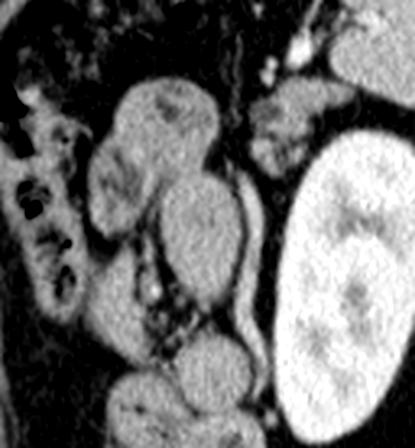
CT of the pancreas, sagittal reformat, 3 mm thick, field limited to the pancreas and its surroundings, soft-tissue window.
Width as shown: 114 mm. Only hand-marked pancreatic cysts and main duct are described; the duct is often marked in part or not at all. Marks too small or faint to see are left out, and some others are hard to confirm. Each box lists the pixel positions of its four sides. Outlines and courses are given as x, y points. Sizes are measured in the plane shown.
- Cysts: Pancreatic cyst, about 9 mm in this plane.
- Measurements: It measures about 10 HU.
- Position: Position of the cyst: left=251, top=98, right=281, bottom=129.
- Impression: Cyst in the pancreas.